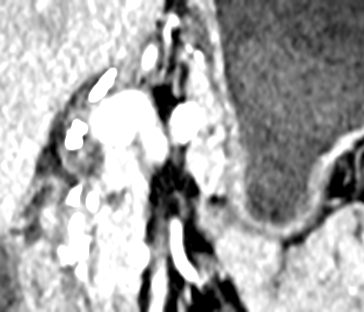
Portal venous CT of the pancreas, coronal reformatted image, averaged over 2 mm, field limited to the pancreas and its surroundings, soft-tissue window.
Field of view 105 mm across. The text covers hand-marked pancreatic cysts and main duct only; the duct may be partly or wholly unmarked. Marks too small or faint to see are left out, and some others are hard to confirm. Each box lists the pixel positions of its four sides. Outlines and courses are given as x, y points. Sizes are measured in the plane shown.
A cyst is seen in the pancreas; it measures about 4 mm here. The main duct crosses this plane, about 2 mm in diameter. Cyst: (113, 198). Main duct: (210, 128).